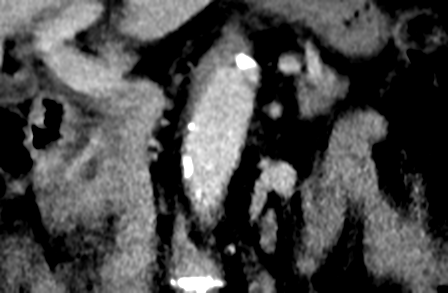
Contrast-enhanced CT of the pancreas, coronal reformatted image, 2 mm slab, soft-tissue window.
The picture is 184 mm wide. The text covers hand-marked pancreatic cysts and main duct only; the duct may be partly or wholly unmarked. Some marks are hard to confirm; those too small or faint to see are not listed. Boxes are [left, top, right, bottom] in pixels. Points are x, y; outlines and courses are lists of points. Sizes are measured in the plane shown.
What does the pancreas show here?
This plane does not pass through a cyst. The main pancreatic duct is cut across, about 5 mm in diameter. Main duct at (88, 174).